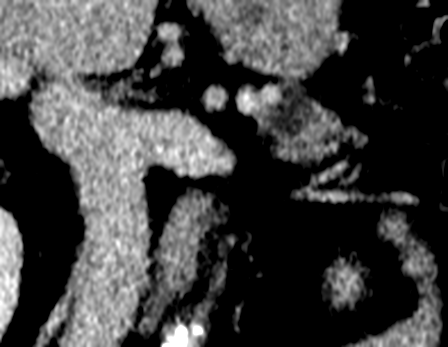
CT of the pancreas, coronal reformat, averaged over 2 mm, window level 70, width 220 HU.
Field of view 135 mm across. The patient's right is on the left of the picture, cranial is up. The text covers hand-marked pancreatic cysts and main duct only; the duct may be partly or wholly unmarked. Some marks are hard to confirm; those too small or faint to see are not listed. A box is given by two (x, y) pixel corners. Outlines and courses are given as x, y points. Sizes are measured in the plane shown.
This plane shows a cyst in the pancreas, about 1.6 x 1.4 cm. Its attenuation is about -5 HU. Cyst at (268, 86)-(312, 136).